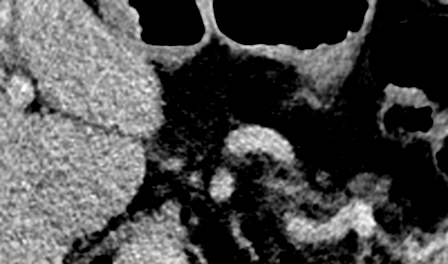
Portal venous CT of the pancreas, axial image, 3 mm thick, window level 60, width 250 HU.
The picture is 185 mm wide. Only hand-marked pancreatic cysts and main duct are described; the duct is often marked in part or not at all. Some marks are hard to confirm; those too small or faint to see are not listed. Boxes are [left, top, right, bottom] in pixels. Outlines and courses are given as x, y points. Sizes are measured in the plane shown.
Pancreatic cyst, about 1.3 x 1.1 cm in this plane. It measures about 5 HU. Cyst at [348, 173, 376, 199].